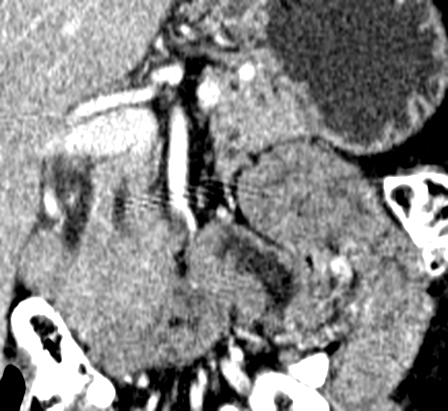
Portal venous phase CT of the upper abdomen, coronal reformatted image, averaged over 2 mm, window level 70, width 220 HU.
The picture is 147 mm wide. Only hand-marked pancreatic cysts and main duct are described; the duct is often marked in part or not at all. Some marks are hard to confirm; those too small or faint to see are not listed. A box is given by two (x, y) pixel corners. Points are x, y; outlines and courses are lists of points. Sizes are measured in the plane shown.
{"cysts": "This plane does not pass through a cyst.", "main duct": "The main duct is cut in two separate segments on this plane, about 4 mm in caliber.", "position": "Position of the first duct segment: (119, 202). Second duct segment: (261, 97).", "impression": "Main pancreatic duct up to about 4 mm in this view."}